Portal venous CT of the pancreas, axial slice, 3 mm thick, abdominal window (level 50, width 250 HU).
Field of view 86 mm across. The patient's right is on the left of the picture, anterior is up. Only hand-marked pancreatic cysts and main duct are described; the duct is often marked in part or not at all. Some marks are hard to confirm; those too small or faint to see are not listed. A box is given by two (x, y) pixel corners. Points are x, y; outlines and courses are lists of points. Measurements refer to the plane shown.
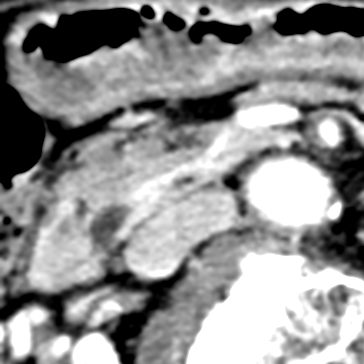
On this image: There is a pancreatic cystic lesion, measuring about 4 mm on this slice. Position of the cyst: (81, 208).
Summary: Pancreatic cystic lesion.